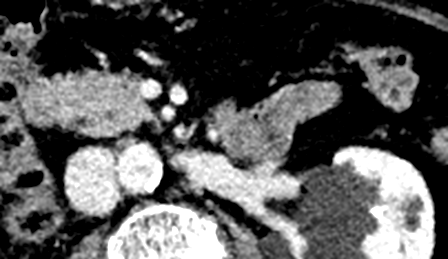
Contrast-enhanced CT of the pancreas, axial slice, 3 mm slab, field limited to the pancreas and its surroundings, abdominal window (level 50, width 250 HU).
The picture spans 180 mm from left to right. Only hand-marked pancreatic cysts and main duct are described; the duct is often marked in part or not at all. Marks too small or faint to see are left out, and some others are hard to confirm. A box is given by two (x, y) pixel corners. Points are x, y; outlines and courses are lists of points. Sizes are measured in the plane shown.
- Cysts: This slice does not pass through a cyst.
- Main duct: The main pancreatic duct is cut across, about 4 mm in diameter.
- Position: Position of the main duct: (109, 115).
- Impression: Main pancreatic duct up to about 4 mm in this view.